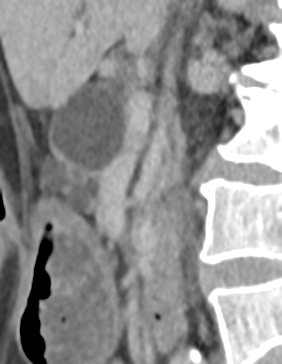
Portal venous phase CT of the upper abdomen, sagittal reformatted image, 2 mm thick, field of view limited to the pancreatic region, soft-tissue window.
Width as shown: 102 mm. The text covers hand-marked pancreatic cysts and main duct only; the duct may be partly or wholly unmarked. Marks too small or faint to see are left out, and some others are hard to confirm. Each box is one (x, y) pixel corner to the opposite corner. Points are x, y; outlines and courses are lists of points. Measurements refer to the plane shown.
Findings: One pancreatic cyst appears as two separate parts on this plane. From left to right on the picture: The first is about 22 by 10 mm. The second is about 3.5 x 2.7 cm. The first and second are under 3 mm apart and together measure about 49 x 29 mm. The attenuation of the first is about 15 HU. The second measures about 10 HU, against about 80 HU in the tissue around it. Outline of the first part: 49,158 63,170 65,176 71,182 78,183 83,181 88,176 92,175 98,184 96,193 94,195 83,196 75,194 72,187 66,184 58,193 51,194 44,186 45,179 42,175 42,172 47,165 47,160. Second part at (51, 83) to (126, 171).
Conclusion: Pancreatic cyst.